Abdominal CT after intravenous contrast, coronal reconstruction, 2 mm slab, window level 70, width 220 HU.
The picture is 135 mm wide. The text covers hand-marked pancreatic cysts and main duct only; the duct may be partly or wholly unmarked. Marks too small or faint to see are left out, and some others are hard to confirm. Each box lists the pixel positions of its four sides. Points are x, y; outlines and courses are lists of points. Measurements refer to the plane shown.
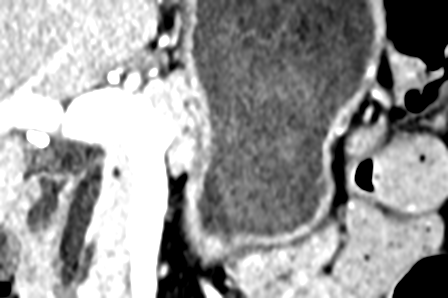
FINDINGS: This plane does not pass through a cyst. The main pancreatic duct meets this plane in two places, about 2 mm in diameter. First duct segment at (116, 171). Second duct segment: (186, 129).
Conclusion: Main duct up to about 2 mm wide where seen.